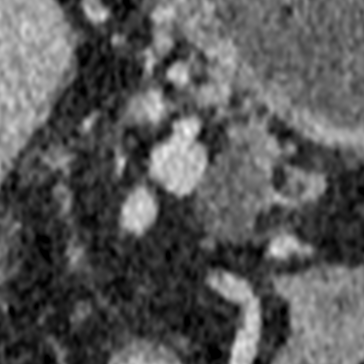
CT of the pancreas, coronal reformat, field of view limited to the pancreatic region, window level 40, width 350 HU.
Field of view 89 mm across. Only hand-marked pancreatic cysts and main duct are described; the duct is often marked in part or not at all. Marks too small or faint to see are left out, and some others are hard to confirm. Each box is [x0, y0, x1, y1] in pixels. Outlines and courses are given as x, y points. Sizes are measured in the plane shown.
Findings: Pancreatic cyst, about 2.5 x 1.5 cm in this plane. It measures about 5 HU. Cyst at [195, 142, 263, 243].
IMPRESSION: Pancreatic cyst, up to 25 mm.